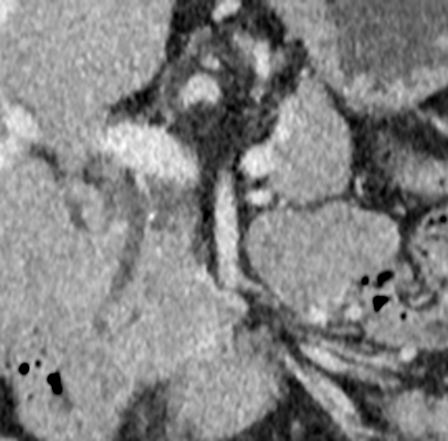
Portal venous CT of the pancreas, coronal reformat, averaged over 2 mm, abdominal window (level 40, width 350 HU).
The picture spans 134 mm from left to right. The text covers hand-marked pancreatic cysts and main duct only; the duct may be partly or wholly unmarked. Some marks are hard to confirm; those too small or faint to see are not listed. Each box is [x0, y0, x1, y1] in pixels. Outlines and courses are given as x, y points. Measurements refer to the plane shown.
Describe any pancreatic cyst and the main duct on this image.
This plane shows a cyst in the pancreas, about 14 by 6 mm. Cyst: [150, 186, 176, 230].